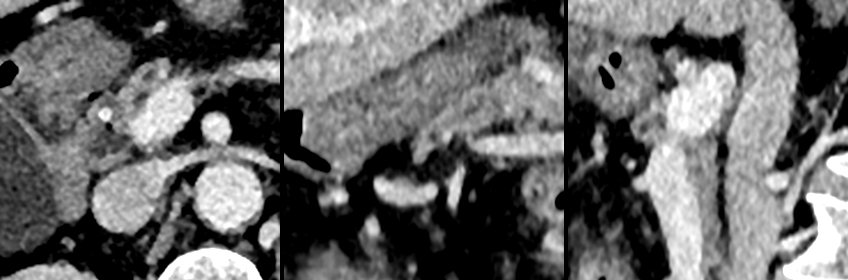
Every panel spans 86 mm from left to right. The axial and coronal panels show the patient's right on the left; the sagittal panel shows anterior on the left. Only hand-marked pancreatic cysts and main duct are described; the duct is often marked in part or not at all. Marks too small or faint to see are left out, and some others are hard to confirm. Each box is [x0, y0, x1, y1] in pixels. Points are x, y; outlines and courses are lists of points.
Abdominal CT, portal venous phase, axial, coronal and sagittal images through one lesion, left to right, abdominal window (level 70, width 220 HU).
{"lesion": "Pancreatic cyst, seen in three planes. Here it spans about 4 mm from side to side, 3 mm from front to back and 4 mm from top to bottom.", "main duct": "The main duct can be seen on the axial, coronal and sagittal panels, about 3 mm in diameter.", "position": "Cyst on the axial panel: (147, 75). Cyst on the coronal panel at (432, 136). Cyst on the sagittal panel: (643, 126).", "impression": "Pancreatic cyst, up to 4 mm."}